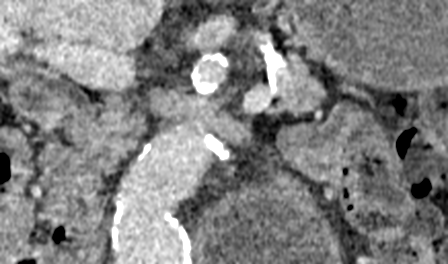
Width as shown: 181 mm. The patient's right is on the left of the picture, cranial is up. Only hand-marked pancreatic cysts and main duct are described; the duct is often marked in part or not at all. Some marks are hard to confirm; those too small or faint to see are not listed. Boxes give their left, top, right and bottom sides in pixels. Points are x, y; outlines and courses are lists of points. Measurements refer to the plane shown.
Contrast-enhanced CT of the pancreas, coronal reformatted image, window level 40, width 350 HU.
Description: The main pancreatic duct is cut across, about 4 mm in caliber. Position of the main duct: (300, 100).
IMPRESSION: Main pancreatic duct up to about 4 mm in this view.